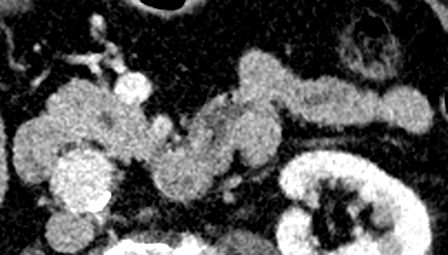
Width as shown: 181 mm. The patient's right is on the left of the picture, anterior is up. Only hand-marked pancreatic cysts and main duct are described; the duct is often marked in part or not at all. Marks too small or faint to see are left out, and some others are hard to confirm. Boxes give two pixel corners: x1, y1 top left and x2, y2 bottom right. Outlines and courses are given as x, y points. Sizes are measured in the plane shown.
Contrast-enhanced CT of the pancreas, transverse slice, 3 mm slab, window level 50, width 300 HU.
There is a pancreatic cyst, measuring about 8 x 6 mm on this slice. The edge of the cyst runs through 102,111 108,112 112,118 113,124 112,127 109,129 98,121 97,118 98,115.